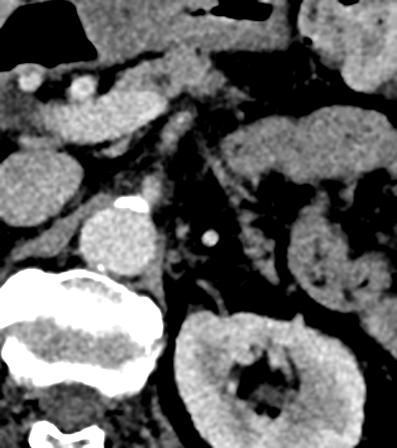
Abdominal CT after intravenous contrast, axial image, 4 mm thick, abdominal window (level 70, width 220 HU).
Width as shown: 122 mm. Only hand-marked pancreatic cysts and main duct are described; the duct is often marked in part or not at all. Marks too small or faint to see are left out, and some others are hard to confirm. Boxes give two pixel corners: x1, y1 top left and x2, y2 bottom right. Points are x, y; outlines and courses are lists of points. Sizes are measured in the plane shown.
No pancreatic cyst is seen on this slice. The main duct crosses this plane, about 4 mm in diameter. Main duct at (161, 80).